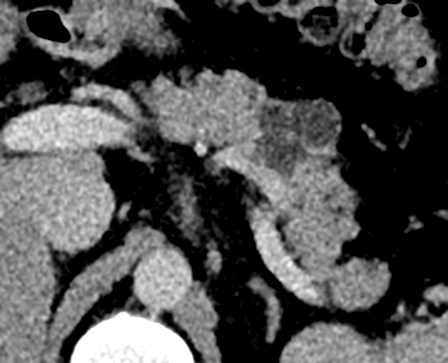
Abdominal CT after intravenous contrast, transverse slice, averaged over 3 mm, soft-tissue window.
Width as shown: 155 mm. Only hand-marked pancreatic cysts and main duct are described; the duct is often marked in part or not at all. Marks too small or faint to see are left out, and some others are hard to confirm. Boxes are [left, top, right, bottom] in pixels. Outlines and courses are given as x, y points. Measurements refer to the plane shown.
There is a pancreatic cystic lesion, measuring about 34 x 23 mm on this slice. Its attenuation is about 10 HU. Cyst at [249, 101, 336, 177].